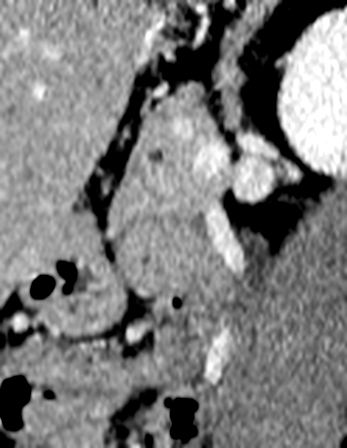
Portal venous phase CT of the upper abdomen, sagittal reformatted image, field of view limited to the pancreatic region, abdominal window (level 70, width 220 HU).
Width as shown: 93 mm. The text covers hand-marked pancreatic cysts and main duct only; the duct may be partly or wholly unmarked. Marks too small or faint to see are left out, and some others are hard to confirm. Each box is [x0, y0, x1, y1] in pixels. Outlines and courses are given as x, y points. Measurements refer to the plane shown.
On this image: No pancreatic cyst is seen on this plane. The main duct crosses this plane, about 4 mm in caliber. Main duct: (156, 156).
Impression: Main duct up to about 4 mm wide where seen.